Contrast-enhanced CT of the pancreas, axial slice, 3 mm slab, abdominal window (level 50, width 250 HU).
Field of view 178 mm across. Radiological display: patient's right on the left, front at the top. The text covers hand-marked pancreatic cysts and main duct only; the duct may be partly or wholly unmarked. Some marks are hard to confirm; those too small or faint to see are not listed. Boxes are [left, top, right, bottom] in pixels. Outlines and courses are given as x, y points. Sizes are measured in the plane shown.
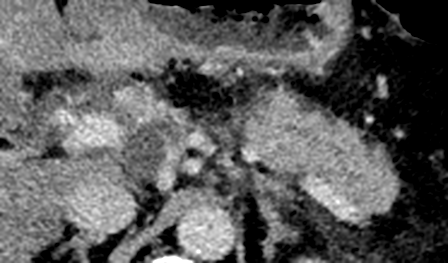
- Cysts: No pancreatic cyst is seen on this slice.
- Main duct: The main pancreatic duct meets this plane in four places, about 3 mm in caliber.
- Position: First duct segment at (288, 127). Second duct segment: (305, 134). Third duct segment: (315, 139). Course of the fourth duct segment: 327,144 343,167.
- Impression: Main pancreatic duct up to about 3 mm in this view.